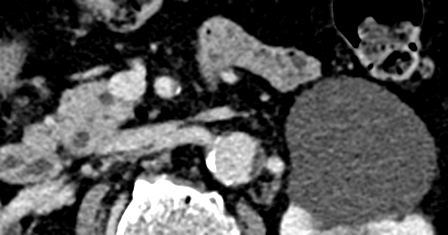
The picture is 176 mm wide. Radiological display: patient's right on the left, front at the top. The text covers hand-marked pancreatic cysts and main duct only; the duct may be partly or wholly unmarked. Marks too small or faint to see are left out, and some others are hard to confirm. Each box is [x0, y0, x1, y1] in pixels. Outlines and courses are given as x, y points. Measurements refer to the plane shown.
Portal venous phase CT of the upper abdomen, axial image, field limited to the pancreas and its surroundings, window level 50, width 250 HU.
{"cysts": "This slice shows a cyst in the pancreas, about 7 x 6 mm.", "main duct": "The main duct crosses this plane, about 2 mm in caliber.", "position": "Cyst at [98, 90, 114, 104]. Position of the main duct: (105, 116).", "impression": "Pancreatic cyst. Main pancreatic duct up to about 2 mm in this view."}